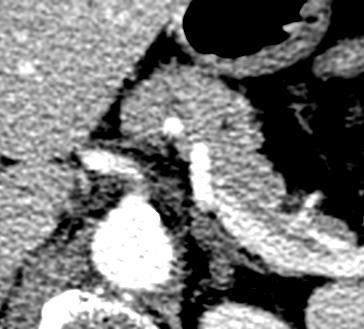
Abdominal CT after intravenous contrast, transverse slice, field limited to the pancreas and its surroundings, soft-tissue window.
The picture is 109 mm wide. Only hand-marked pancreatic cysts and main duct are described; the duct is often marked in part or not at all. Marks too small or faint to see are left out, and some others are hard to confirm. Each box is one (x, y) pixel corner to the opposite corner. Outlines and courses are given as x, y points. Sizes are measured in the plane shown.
On this image: Pancreatic cyst, about 4 mm in this plane. Cyst: (225, 125).
IMPRESSION: Pancreatic cyst.